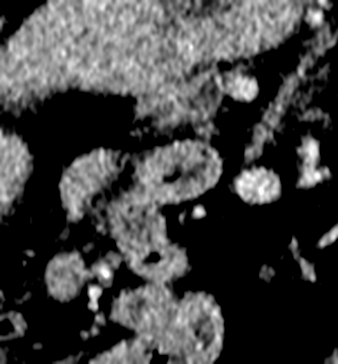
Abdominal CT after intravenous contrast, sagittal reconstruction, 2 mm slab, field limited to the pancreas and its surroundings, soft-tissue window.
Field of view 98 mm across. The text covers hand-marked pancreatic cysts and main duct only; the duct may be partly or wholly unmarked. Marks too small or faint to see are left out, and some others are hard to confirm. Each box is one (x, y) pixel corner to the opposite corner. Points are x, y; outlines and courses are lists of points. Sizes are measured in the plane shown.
A cystic lesion is seen in the pancreas; it measures about 11 by 6 mm here. The edge of the cyst runs through 208,80 212,80 218,88 216,101 210,105 204,105 200,102 195,108 189,108 188,102 191,97 195,95.